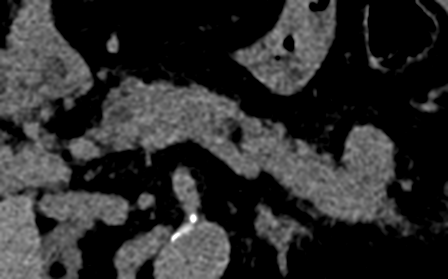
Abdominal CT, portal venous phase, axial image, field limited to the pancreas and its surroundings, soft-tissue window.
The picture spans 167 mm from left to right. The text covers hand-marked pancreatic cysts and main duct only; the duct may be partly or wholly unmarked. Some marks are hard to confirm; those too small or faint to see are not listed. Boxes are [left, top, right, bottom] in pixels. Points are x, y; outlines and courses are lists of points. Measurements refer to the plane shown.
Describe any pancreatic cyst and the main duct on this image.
Pancreatic cyst, about 12 by 8 mm in this plane. It measures about 0 HU. Outline of the cyst: 115,96 118,97 120,102 125,103 128,106 133,116 130,120 124,122 115,122 109,118 109,110 105,107 105,104 109,99.